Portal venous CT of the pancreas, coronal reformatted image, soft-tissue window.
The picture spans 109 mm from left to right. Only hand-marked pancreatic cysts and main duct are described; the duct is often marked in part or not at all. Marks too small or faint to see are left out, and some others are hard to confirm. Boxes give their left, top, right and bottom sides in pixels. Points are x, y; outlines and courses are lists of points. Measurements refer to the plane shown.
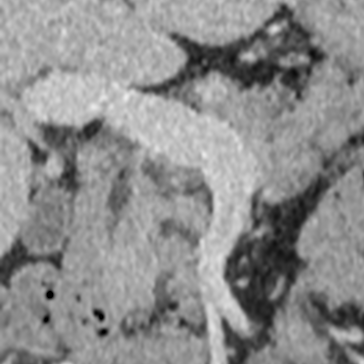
{"cysts": "Pancreatic cystic lesion, about 8 by 5 mm in this plane.", "main duct": "The main pancreatic duct is cut across, about 3 mm wide.", "position": "The edge of the cyst runs through (148, 163) (155, 163) (160, 166) (163, 173) (168, 177) (160, 184) (154, 182) (143, 171) (144, 165). Main duct: (164, 196).", "impression": "Cystic lesion in the pancreas. Main pancreatic duct up to about 3 mm in this view."}